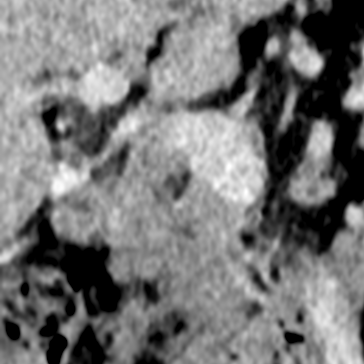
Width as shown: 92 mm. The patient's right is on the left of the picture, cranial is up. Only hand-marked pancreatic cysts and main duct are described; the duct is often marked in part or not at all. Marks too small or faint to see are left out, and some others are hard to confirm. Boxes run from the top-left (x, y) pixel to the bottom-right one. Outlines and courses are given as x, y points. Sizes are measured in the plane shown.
Portal venous CT of the pancreas, coronal reformat, abdominal window (level 70, width 220 HU).
FINDINGS: Two pancreatic cysts are seen on this plane. They are listed from left to right, the upper first where one lies above another. The first is about 7 x 5 mm. The second is about 4 mm. First cyst at (167, 172) to (188, 196). Second cyst at (186, 232).
Conclusion: Two cystic lesions of the pancreas on this image.